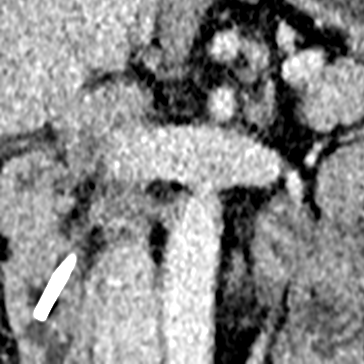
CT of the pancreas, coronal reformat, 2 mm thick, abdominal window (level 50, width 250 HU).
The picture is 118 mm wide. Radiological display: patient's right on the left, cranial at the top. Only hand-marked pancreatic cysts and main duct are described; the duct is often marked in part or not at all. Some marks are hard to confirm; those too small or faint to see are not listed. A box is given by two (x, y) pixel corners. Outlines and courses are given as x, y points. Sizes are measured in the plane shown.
{"cysts": "Pancreatic cystic lesion, about 11 by 6 mm in this plane.", "position": "Cyst at (108, 190)-(133, 216).", "impression": "Cystic lesion in the pancreas."}